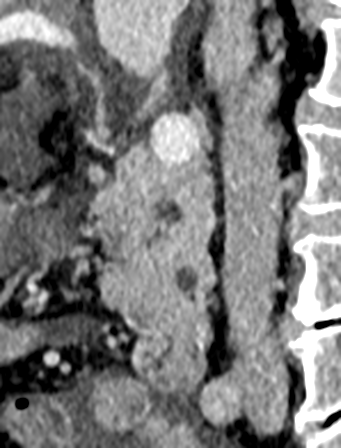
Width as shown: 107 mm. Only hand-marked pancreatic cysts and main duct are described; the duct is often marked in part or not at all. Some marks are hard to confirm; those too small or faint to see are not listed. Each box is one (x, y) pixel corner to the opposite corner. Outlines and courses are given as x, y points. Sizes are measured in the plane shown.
Abdominal CT, portal venous phase, sagittal reformat, 2 mm thick, field limited to the pancreas and its surroundings, abdominal window (level 60, width 250 HU).
{"cysts": "There is a pancreatic cystic lesion, measuring about 9 x 8 mm on this plane.", "measurements": "Its attenuation is about 20 HU.", "main duct": "The main duct crosses this plane, about 3 mm wide.", "position": "Outline of the cyst: 164,197 173,200 180,211 180,217 172,223 159,219 156,215 157,204. Main duct: (148, 243).", "impression": "Cystic lesion in the pancreas. Main duct up to about 3 mm wide where seen."}